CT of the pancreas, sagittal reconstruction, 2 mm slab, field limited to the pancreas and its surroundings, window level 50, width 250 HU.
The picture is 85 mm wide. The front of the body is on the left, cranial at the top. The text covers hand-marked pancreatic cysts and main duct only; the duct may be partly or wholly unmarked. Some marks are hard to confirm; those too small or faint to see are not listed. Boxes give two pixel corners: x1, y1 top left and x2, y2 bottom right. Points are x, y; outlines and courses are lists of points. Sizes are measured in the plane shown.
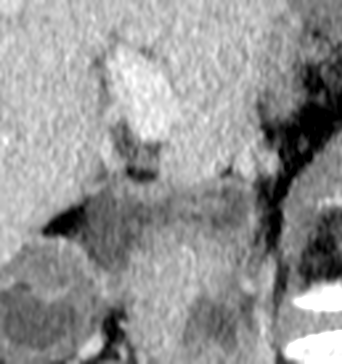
{"cysts": "This plane shows a cystic lesion in the pancreas, about 14 x 11 mm.", "measurements": "Its attenuation is about 20 HU.", "position": "Outline of the cyst: 218,299 225,303 237,320 236,344 230,349 221,348 211,339 198,338 191,340 185,337 186,321 199,318 204,313 207,305.", "impression": "Cystic lesion in the pancreas."}